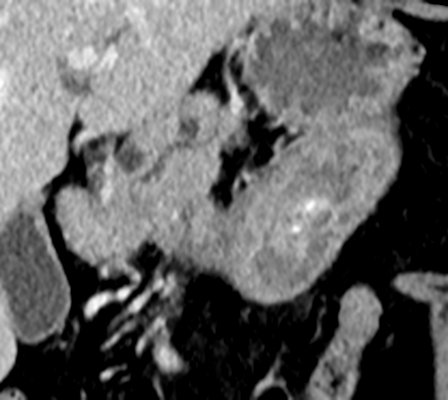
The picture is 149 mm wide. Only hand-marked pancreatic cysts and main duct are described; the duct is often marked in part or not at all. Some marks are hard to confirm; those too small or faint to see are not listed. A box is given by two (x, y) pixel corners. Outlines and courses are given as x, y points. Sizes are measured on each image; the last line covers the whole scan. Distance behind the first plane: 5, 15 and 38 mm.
Contrast-enhanced CT of the pancreas, 4 coronal reformats from front to back, soft-tissue window.
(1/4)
Two pancreatic cysts are seen on this plane. They are listed from left to right on the picture. The first is about 10 x 9 mm. The second is about 8 by 7 mm. The second comes within 1 mm of the main duct here. A 20 mm stretch of the main pancreatic duct lies in the plane, about 3 mm in diameter. First cyst: (118, 144)-(143, 172). Second cyst at (178, 118)-(198, 140). Course of the main duct: (147, 176) (163, 156) (187, 145).
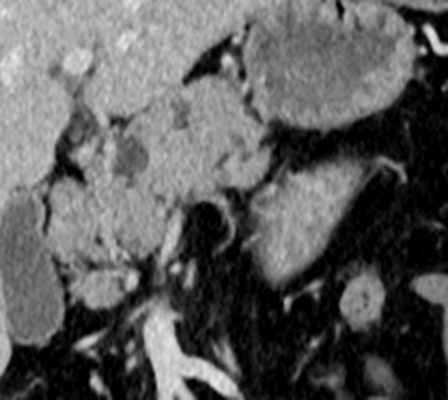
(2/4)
A cyst is seen in the pancreas; it measures about 15 x 12 mm here. The main duct crosses this plane, about 2 mm in diameter. Position of the cyst: (112, 135)-(147, 178). Position of the main duct: (130, 185).
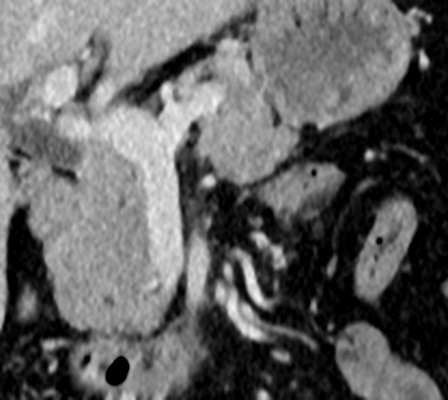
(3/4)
A cyst is seen in the pancreas; it measures about 4 mm here. The main duct crosses this plane, about 3 mm wide. Position of the cyst: (108, 301). Position of the main duct: (121, 204).
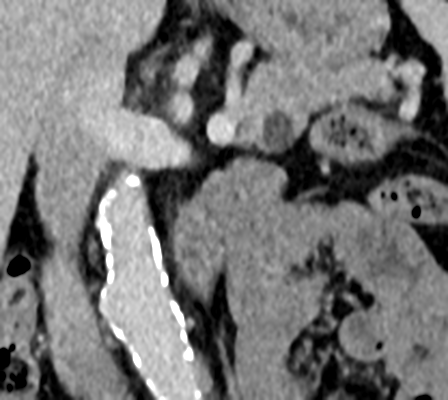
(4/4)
A cyst is seen in the pancreas; it measures about 1.4 x 1.0 cm here. Cyst at (263, 110)-(293, 150).
Impression: Largest pancreatic cyst up to 19 mm. The main duct measures up to about 4 mm.